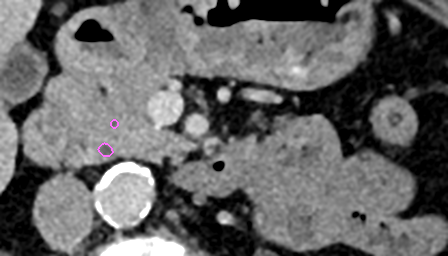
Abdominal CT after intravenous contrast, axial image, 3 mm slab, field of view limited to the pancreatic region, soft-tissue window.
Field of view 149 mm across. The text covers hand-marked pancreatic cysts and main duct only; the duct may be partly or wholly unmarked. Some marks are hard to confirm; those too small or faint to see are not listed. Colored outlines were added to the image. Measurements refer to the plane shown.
On this image: The structure outlined in pink is the main pancreatic duct. No pancreatic cyst is seen on this slice. The main pancreatic duct is cut across, about 3 mm in diameter.
Impression: Main pancreatic duct up to about 3 mm in this view.